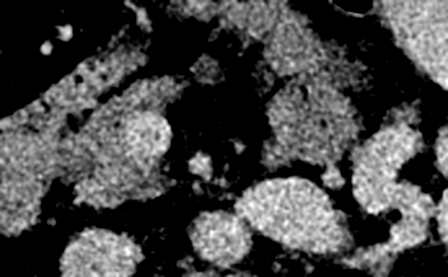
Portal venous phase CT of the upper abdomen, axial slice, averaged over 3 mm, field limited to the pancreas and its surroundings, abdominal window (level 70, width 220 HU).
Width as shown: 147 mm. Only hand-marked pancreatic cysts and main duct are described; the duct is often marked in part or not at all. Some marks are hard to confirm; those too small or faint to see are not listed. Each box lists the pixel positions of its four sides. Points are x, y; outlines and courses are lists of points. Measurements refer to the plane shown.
{"cysts": "Pancreatic cyst, about 10 x 8 mm in this plane.", "position": "Cyst at left=194, top=54, right=222, bottom=80.", "impression": "Pancreatic cyst."}